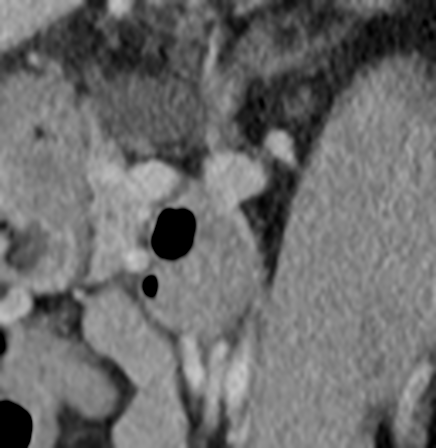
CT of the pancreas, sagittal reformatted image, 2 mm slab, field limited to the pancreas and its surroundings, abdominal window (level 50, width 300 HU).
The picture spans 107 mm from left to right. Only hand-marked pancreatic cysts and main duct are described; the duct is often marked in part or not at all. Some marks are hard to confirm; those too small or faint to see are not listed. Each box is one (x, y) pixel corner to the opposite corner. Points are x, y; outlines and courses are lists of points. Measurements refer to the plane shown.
This plane shows a cyst in the pancreas, about 25 x 19 mm. Its attenuation is about 5 HU. The main duct crosses this plane, about 2 mm in diameter. Cyst at (104, 74) to (201, 142). Position of the main duct: (108, 215).